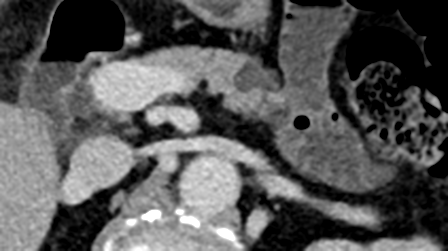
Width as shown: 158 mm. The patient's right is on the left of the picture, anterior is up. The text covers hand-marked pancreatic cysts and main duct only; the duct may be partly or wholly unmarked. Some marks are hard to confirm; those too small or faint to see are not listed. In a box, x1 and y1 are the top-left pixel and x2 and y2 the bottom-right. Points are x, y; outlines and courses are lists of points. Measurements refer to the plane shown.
CT of the pancreas, axial slice, 3 mm slab, soft-tissue window.
Description: A cystic lesion is seen in the pancreas; it measures about 12 by 10 mm here. Its attenuation is about 10 HU. Outline of the cyst: 248,62 253,62 259,67 261,72 261,82 258,86 247,92 243,92 235,87 233,77 236,72.
IMPRESSION: Cystic lesion in the pancreas.